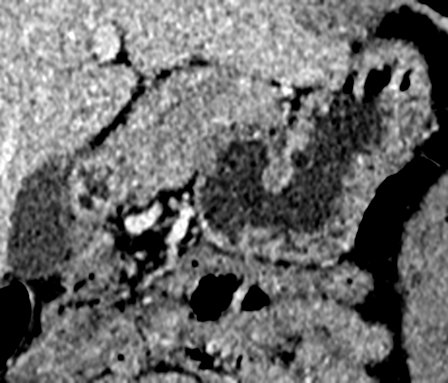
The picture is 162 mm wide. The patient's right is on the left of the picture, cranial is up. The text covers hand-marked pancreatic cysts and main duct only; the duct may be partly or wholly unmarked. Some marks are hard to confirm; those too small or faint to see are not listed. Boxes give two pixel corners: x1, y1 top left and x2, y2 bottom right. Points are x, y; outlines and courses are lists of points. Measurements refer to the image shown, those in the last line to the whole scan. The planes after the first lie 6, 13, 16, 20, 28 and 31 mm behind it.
Contrast-enhanced CT of the pancreas, series of 7 coronal images, anterior to posterior, soft-tissue window.
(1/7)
This plane does not pass through a cyst. The main pancreatic duct is cut across, about 2 mm in diameter. Main duct: (161, 119).
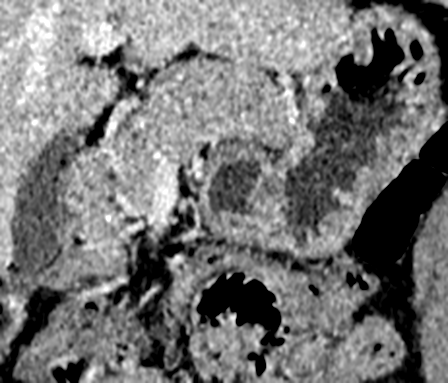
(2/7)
This plane shows a cyst in the pancreas, about 4 mm. The main duct crosses this plane, about 3 mm wide. Position of the cyst: (134, 136). Position of the main duct: (143, 144).
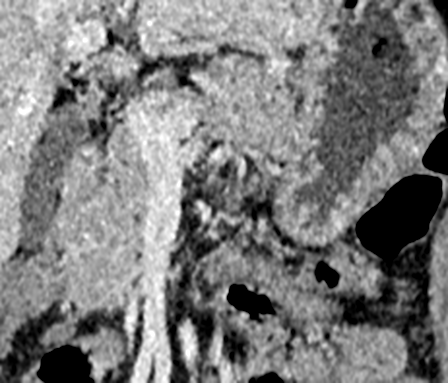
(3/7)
A cyst is seen in the pancreas; it measures about 4 mm here. The main duct crosses this plane, about 2 mm wide. Position of the cyst: (116, 182). Main duct at (139, 166).
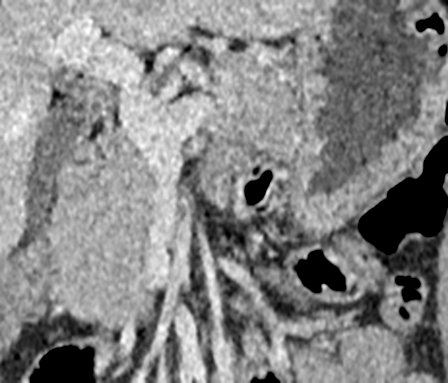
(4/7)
Pancreatic cyst, about 5 mm in this plane. Cyst: x1=125 y1=178 x2=133 y2=190.
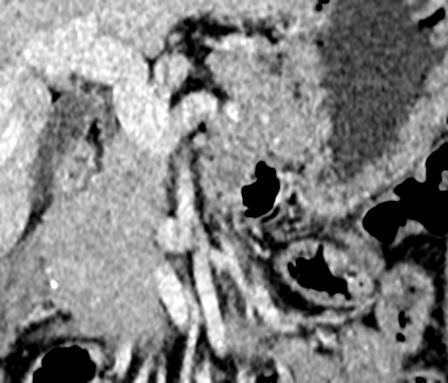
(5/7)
Pancreatic cyst, about 4 mm in this plane. Cyst at (128, 175).
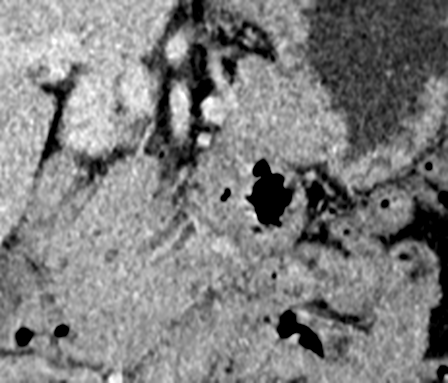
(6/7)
There is a pancreatic cyst, measuring about 6 x 3 mm on this plane. Cyst: x1=105 y1=250 x2=116 y2=262.
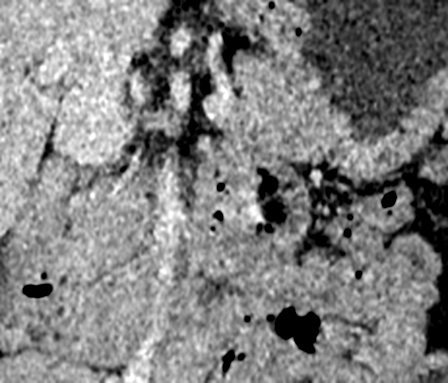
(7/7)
This plane shows a cyst in the pancreas, about 6 x 3 mm. Cyst at x1=63 y1=221 x2=71 y2=235.
Summary: Six cystic lesions of the pancreas, the largest 8 mm.